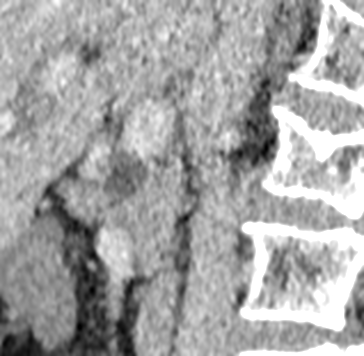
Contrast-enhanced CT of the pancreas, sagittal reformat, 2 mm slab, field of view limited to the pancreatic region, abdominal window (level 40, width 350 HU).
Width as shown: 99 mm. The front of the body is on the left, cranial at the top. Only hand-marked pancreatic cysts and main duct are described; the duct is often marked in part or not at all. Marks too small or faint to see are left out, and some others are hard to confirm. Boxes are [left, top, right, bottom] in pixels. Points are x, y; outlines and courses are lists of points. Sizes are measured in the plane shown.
{"cysts": "Pancreatic cystic lesion, about 13 mm in this plane.", "measurements": "It measures about 15 HU, against about 90 HU in the tissue around it.", "position": "Cyst: [102, 151, 146, 194].", "impression": "Cystic lesion in the pancreas."}